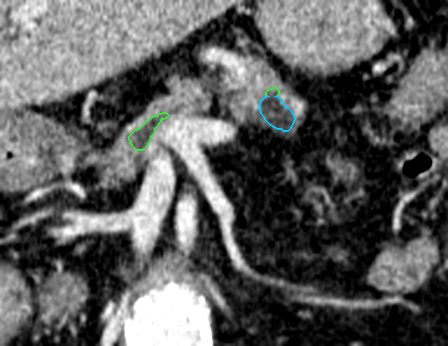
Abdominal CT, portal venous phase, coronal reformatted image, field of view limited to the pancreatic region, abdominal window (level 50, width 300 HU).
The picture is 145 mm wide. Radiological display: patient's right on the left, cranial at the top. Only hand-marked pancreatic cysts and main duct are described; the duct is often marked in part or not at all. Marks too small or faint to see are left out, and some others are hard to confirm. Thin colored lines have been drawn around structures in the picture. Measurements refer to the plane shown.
The structure outlined in blue is a cystic lesion of the pancreas. The green outline marks the main pancreatic duct. A cyst is seen in the pancreas; it measures about 13 x 8 mm here. It measures about -10 HU. It lies less than 1 mm from the main pancreatic duct on this image. The main duct is cut in two separate segments on this plane, 3 to 5 mm in caliber.